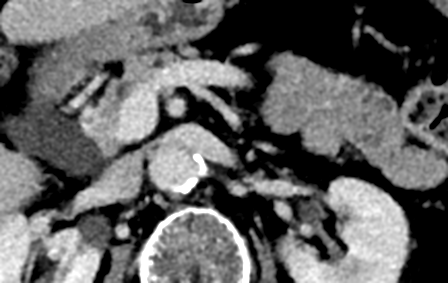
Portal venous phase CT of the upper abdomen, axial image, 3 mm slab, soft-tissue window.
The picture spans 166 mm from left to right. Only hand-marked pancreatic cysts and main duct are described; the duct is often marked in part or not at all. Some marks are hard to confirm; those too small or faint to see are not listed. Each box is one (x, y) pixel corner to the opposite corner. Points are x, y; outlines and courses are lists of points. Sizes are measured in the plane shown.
On this image: The main pancreatic duct is cut across, about 5 mm in caliber. Main duct at (120, 91).
Impression: Main duct up to about 5 mm wide where seen.